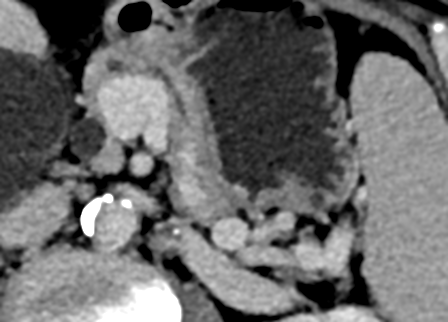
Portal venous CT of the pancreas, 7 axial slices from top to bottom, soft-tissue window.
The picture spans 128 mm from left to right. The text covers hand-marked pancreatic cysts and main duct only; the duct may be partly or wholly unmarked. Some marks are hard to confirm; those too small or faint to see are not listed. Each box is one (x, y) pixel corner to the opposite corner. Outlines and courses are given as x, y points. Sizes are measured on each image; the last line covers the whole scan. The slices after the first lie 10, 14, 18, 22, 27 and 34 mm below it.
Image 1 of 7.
No pancreatic cyst is seen on this slice. The main pancreatic duct meets this plane in two places, about 3 mm in diameter. First duct segment: (114, 65). The second duct segment runs through 155,70 174,92 181,110.
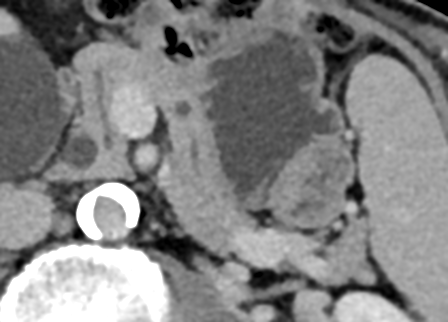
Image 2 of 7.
Pancreatic cystic lesion, about 5 mm in this plane. The main duct is cut in three separate segments on this slice, 2 to 4 mm in diameter. Cyst at (174, 100) to (190, 116). Course of the first duct segment: 97,73 103,112. Position of the second duct segment: (107, 139). Third duct segment: (194, 150).
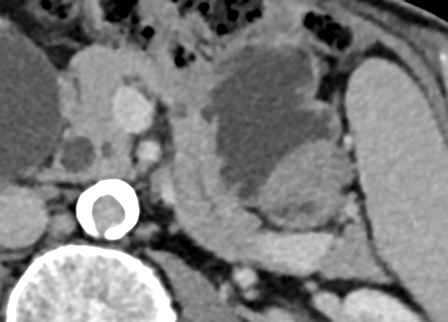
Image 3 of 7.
The main duct is cut in two separate segments on this slice, about 3 mm in diameter. Position of the first duct segment: (106, 150). The second duct segment runs through 201,189 213,207.
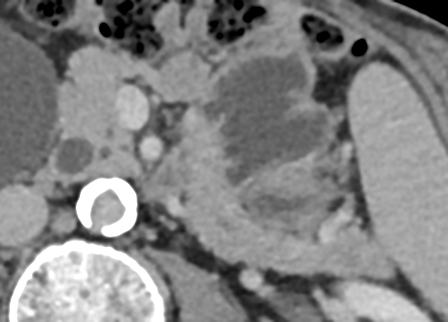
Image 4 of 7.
No pancreatic cyst is seen on this slice. The main pancreatic duct meets this plane in two places, about 3 mm in diameter. Position of the first duct segment: (105, 152). Position of the second duct segment: (223, 223).
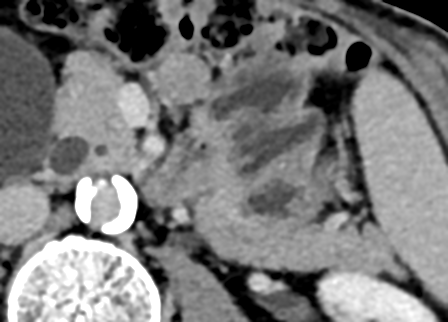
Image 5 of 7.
The main pancreatic duct is cut across, about 3 mm in caliber. Main duct at (100, 149).
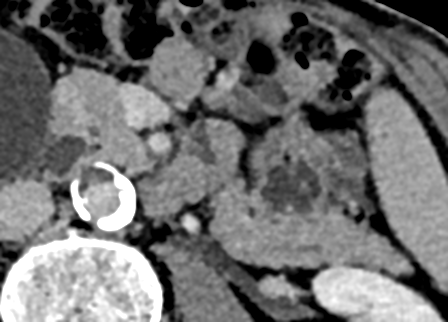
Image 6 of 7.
This slice shows a cystic lesion in the pancreas, about 4 mm. The main pancreatic duct meets this plane in two places, about 3 mm wide. Cyst at (93, 131). First duct segment at (95, 147). Course of the second duct segment: 305,248 315,248.
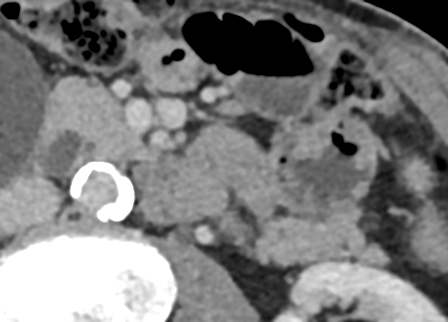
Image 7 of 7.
No pancreatic cyst is seen on this slice. The main pancreatic duct is cut across, about 3 mm wide. Position of the main duct: (90, 146).
IMPRESSION: Two cystic lesions of the pancreas, the largest 8 mm. The main duct measures up to about 4 mm.